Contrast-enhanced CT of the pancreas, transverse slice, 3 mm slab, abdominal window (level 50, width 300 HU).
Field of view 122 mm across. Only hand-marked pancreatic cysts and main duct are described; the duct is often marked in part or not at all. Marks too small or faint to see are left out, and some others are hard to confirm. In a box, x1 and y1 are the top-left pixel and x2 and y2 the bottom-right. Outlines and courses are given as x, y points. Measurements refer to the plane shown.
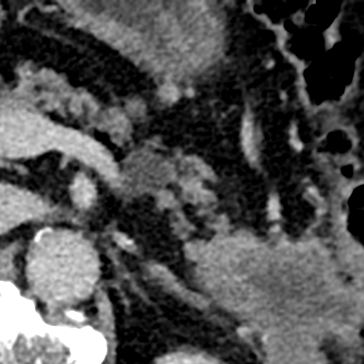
FINDINGS: A cystic lesion is seen in the pancreas; it measures about 17 by 15 mm here. It measures about 5 HU. Outline of the cyst: 140,148 147,148 159,155 164,160 166,165 167,182 165,185 157,189 143,193 135,193 131,190 129,182 124,174 123,160 129,153.
IMPRESSION: Cystic lesion in the pancreas.